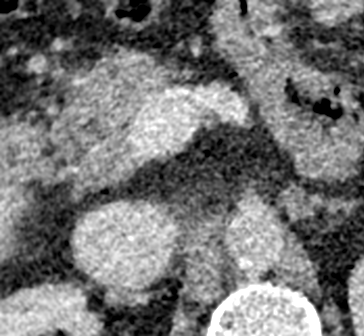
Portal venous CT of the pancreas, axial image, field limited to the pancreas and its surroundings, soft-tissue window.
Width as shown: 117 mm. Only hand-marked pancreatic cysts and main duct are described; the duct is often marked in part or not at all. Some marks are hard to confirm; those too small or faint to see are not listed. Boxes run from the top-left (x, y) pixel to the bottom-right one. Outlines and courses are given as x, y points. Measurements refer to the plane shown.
On this image: This slice shows two cysts in the pancreas. From left to right on the picture: The first measures about 6 x 5 mm. The second is about 4 mm. First cyst at (81, 120) to (97, 133). Second cyst at (113, 72).
Conclusion: Two cystic lesions of the pancreas on this image.